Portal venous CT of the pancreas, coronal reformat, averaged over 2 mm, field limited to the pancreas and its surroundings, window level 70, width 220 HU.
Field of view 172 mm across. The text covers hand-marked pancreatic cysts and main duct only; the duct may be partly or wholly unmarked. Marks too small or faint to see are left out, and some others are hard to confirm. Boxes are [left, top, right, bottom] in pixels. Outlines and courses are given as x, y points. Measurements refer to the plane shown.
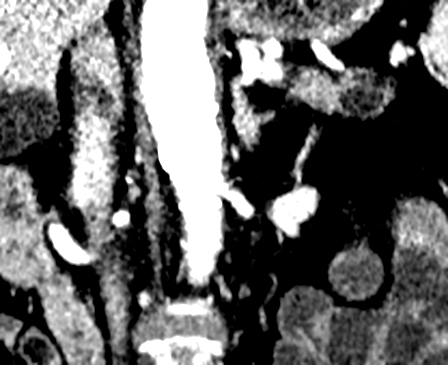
A cystic lesion is seen in the pancreas; it measures about 19 by 13 mm here. Outline of the cyst: 378,83 384,84 382,88 382,102 377,108 371,112 370,115 350,115 343,109 340,103 340,95 347,89 360,85 364,87 370,87.